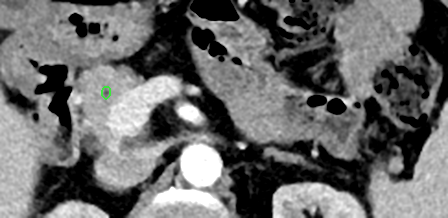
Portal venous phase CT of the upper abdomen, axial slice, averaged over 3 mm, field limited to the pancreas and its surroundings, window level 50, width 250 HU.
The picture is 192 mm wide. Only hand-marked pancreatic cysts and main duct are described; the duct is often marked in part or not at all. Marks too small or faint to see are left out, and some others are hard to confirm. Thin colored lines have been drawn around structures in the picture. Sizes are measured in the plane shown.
The structure outlined in green is the main pancreatic duct. This slice does not pass through a cyst. The main duct crosses this plane, about 3 mm wide.